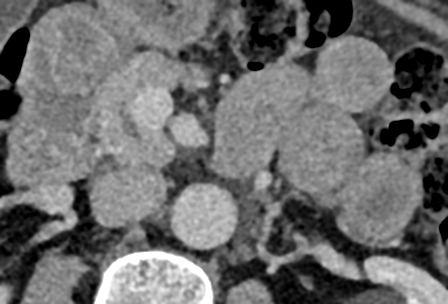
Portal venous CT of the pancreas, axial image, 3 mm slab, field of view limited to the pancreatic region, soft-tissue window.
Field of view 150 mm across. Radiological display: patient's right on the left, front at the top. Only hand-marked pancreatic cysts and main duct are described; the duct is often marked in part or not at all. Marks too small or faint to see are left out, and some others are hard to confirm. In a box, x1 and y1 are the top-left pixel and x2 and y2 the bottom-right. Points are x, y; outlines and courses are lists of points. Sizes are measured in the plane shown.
This slice does not pass through a cyst. The main duct can be followed for about 12 mm on this slice, about 3 mm in diameter. The main duct runs through 122,113 136,135.